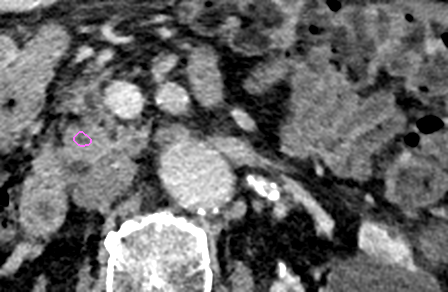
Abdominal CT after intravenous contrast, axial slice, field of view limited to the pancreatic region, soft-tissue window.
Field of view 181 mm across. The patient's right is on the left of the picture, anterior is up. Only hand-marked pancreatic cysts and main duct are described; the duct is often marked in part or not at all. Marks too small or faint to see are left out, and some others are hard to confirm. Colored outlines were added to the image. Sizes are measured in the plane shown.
The pink outline marks a pancreatic cyst. This slice shows a cyst in the pancreas, about 6 by 5 mm.